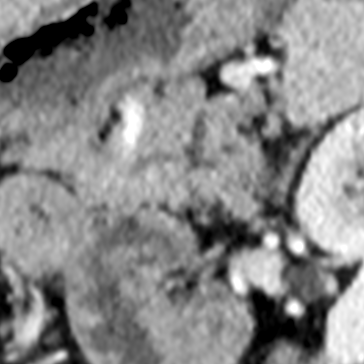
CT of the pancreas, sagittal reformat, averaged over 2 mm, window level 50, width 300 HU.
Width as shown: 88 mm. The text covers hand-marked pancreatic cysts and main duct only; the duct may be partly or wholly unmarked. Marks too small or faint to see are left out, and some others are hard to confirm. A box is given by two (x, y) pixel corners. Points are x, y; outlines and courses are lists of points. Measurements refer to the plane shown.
Description: A cyst is seen in the pancreas; it measures about 3 mm here. It lies less than 1 mm from the main pancreatic duct on this image. The main duct is cut in two separate segments on this plane, about 3 mm in caliber. Position of the cyst: (192, 154). Course of the first duct segment: (138, 166) (168, 158). Second duct segment at (211, 163).
Summary: Pancreatic cyst. Main pancreatic duct up to about 3 mm in this view.